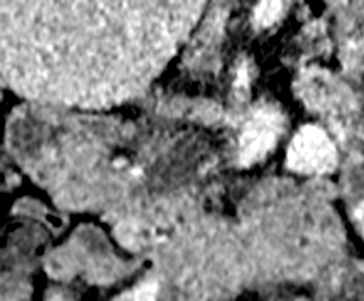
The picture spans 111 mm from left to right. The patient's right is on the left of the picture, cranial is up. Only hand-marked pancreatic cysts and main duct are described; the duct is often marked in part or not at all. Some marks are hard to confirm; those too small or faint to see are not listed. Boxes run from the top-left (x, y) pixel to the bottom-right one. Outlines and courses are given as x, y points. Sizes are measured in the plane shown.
Abdominal CT after intravenous contrast, coronal reformatted image, 2 mm slab, abdominal window (level 60, width 250 HU).
A cyst is seen in the pancreas; it measures about 30 x 17 mm here. Its attenuation is about 10 HU; the surrounding tissue measures about 60 HU. The main duct crosses this plane, about 3 mm wide. Outline of the cyst: 185,125 198,127 206,132 215,149 208,156 196,181 188,184 175,194 163,195 154,201 144,205 141,204 131,195 131,192 145,180 146,165 150,163 157,154 164,153 170,148 169,142 164,137 173,134 180,126. Main duct at (319, 84).